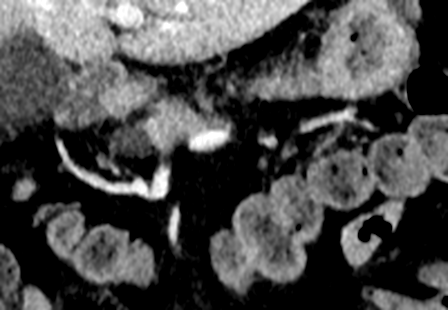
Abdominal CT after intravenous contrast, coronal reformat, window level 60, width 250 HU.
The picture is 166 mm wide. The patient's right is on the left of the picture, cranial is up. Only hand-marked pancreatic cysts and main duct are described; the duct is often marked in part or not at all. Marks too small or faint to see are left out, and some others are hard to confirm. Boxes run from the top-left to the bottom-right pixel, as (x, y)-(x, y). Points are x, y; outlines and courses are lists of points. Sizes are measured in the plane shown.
Findings: A cystic lesion is seen in the pancreas; it measures about 18 x 13 mm here. It measures about 10 HU. Cyst: (106, 122)-(151, 158).
Impression: Pancreatic cystic lesion.